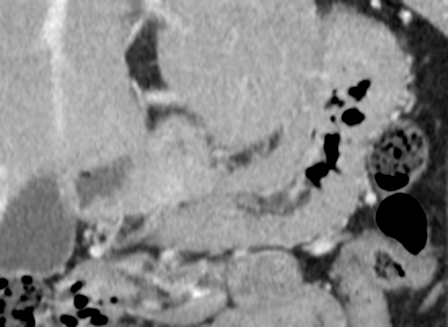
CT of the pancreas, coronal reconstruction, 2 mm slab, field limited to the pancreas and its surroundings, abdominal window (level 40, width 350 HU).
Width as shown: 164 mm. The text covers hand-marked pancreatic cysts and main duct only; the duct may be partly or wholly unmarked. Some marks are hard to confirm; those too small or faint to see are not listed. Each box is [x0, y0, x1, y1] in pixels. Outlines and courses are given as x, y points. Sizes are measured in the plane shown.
No pancreatic cyst is seen on this plane. The main duct crosses this plane, about 5 mm in caliber. Main duct: (181, 144).